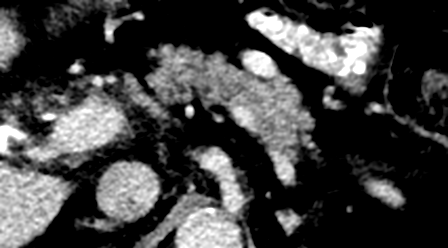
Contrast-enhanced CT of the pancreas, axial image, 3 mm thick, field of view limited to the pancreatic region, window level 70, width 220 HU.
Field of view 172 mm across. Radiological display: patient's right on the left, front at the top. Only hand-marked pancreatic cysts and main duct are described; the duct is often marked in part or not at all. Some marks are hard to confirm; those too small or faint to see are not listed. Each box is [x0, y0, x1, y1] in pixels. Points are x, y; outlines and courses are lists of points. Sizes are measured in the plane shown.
Findings: This slice does not pass through a cyst. The main duct is cut in two separate segments on this slice, about 2 mm in diameter. First duct segment: (187, 65). Second duct segment at (240, 86).
Conclusion: Main pancreatic duct up to about 2 mm in this view.